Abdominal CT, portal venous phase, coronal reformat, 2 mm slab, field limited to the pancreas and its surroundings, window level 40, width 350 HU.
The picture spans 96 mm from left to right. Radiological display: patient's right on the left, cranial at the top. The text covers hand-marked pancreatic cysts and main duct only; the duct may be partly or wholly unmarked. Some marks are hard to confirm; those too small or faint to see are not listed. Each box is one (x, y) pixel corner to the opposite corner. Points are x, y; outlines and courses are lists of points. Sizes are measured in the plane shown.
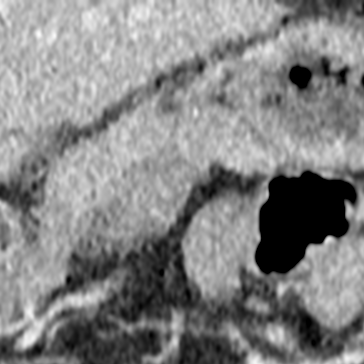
Pancreatic cystic lesion, about 13 x 6 mm in this plane. The edge of the cyst runs through 173,73 187,74 192,76 193,79 185,88 175,92 173,96 179,103 179,107 170,114 160,113 158,112 159,103 169,93 169,88 162,81 162,77.